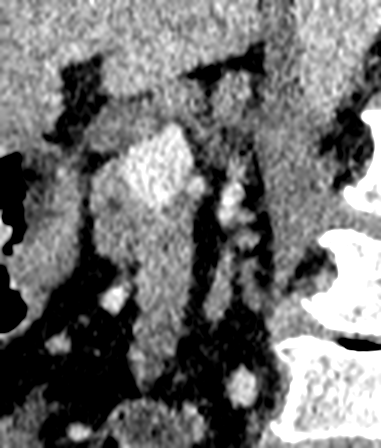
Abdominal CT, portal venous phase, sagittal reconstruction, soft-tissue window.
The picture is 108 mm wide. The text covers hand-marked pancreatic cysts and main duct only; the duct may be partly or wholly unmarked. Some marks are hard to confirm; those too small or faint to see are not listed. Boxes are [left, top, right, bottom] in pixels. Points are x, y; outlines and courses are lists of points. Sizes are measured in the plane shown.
On this image: No pancreatic cyst is seen on this plane. The main duct crosses this plane, about 4 mm in diameter. Main duct: (113, 205).
Summary: Main duct up to about 4 mm wide where seen.